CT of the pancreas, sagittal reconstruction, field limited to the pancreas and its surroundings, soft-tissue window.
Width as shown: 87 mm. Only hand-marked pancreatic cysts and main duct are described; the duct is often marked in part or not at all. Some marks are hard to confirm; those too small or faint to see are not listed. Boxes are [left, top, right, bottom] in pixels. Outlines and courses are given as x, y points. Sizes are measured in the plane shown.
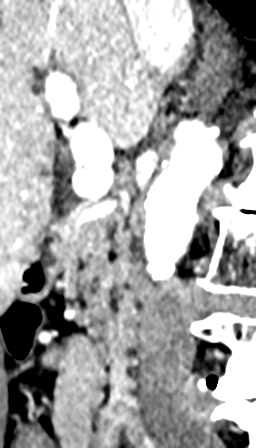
- Cysts: A cyst is seen in the pancreas; it measures about 4 mm here.
- Main duct: The main pancreatic duct is cut across, about 4 mm in caliber.
- Position: Cyst at (81, 265). Main duct at (114, 300).
- Impression: Pancreatic cyst, up to 4 mm. Main duct up to about 4 mm wide where seen.